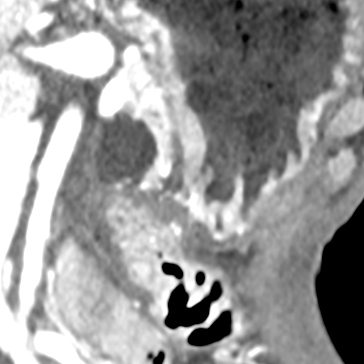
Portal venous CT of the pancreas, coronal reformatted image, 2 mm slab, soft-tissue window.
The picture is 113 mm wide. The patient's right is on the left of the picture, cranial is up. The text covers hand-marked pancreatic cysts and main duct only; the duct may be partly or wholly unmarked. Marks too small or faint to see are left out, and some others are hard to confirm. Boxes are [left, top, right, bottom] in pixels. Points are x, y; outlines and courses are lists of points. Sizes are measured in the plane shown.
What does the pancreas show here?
Pancreatic cyst, about 2.5 x 1.9 cm in this plane. Its attenuation is about 20 HU. Cyst: [90, 108, 156, 184].